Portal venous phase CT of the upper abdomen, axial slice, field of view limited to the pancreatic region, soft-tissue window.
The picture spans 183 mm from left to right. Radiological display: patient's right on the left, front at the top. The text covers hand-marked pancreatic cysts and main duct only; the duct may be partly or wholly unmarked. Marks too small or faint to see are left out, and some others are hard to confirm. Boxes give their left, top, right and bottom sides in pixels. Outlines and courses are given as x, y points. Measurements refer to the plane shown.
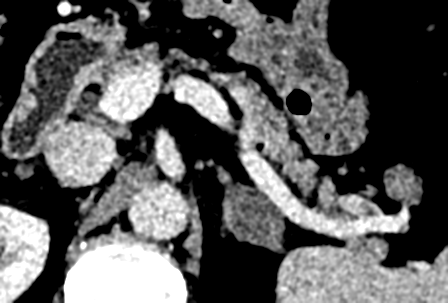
FINDINGS: No pancreatic cyst is seen on this slice. The main duct crosses this plane, about 3 mm in caliber. Main duct at (136, 61).
Impression: Main duct up to about 3 mm wide where seen.